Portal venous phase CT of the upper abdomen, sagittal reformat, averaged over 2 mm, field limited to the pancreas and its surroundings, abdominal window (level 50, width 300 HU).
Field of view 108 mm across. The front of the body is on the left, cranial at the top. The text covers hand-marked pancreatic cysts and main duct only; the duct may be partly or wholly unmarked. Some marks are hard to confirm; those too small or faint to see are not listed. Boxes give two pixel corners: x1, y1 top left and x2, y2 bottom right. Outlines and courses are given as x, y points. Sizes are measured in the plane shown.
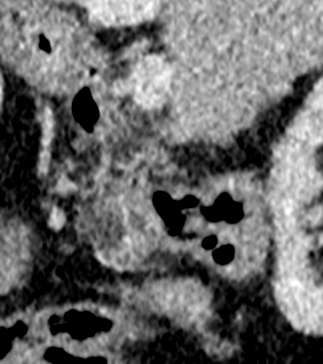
On this image: There is a pancreatic cystic lesion, measuring about 18 by 12 mm on this plane. Its attenuation is about 5 HU. Cyst at x1=78 y1=203 x2=124 y2=250.
Summary: Cystic lesion in the pancreas.